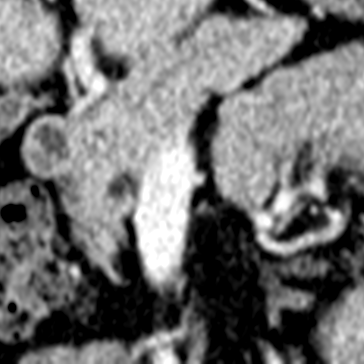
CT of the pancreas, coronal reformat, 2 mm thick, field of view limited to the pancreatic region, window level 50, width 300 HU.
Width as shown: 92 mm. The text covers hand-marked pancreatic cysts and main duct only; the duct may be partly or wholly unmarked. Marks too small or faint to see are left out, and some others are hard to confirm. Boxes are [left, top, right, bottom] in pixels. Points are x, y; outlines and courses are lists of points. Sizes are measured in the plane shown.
On this image: There is a pancreatic cyst, measuring about 8 x 6 mm on this plane. Cyst: [108, 173, 138, 202].
Impression: Pancreatic cyst.